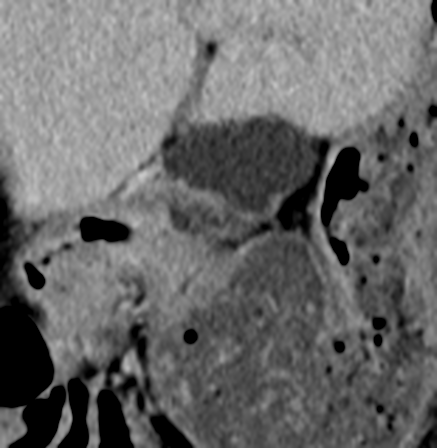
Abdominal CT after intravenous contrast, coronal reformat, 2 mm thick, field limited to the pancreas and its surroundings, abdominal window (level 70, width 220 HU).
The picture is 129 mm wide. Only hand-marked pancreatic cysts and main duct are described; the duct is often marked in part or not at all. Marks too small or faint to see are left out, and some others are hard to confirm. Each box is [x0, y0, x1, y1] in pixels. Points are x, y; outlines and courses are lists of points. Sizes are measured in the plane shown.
On this image: A single pancreatic lesion appears as two separate cystic areas that join on other planes. From left to right on the picture: The first measures about 22 by 7 mm. The second measures about 4.6 x 2.8 cm. The first measures about 20 HU. The attenuation of the second is about 10 HU; the surrounding tissue measures about 60 HU. The edge of the first part runs through 182,206 202,211 208,216 218,217 223,221 232,219 243,222 244,225 241,227 220,227 215,229 199,227 194,232 182,230 171,223 173,211. Second part: [170, 115, 321, 213].
IMPRESSION: Cystic lesion in the pancreas.